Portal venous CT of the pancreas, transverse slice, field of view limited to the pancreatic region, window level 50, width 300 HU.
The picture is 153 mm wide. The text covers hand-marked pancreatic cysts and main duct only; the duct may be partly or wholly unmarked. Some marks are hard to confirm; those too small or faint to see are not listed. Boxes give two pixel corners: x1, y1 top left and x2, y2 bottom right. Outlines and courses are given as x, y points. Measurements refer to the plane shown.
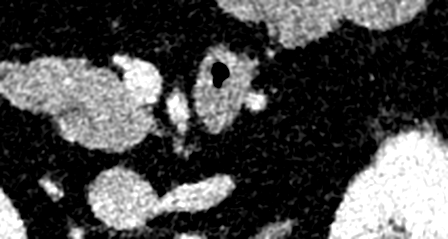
A cystic lesion is seen in the pancreas; it measures about 7 x 4 mm here. Cyst: x1=62 y1=105 x2=81 y2=116.